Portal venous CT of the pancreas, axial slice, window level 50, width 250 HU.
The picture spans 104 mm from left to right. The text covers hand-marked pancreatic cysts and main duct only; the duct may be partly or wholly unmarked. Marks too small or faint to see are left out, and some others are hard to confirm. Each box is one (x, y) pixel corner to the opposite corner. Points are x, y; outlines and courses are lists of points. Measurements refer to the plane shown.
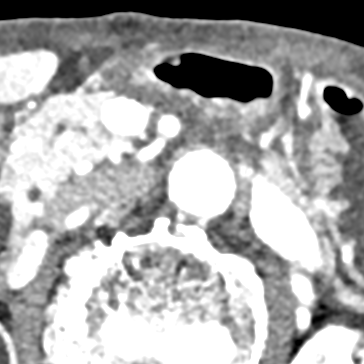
There is a pancreatic cyst, measuring about 9 by 4 mm on this slice. The main pancreatic duct is cut across, about 3 mm wide. Position of the cyst: (230, 136) to (257, 152). Main duct: (61, 127).